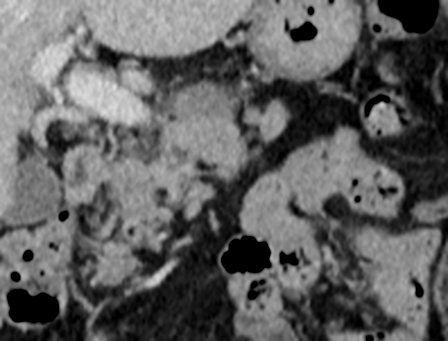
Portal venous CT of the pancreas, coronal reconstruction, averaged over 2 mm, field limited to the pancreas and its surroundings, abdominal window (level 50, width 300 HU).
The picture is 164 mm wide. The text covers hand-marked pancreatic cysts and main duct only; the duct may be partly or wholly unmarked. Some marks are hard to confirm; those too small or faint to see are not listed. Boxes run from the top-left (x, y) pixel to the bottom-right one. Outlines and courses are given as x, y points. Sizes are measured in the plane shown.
A single pancreatic lesion appears as two separate cystic areas that join on other planes. They are listed from left to right on the picture. The first is about 19 x 10 mm. The second is about 4 mm. The attenuation of the first is about 10 HU; the surrounding tissue measures about 55 HU. Position of the first part: (117, 132) to (166, 159). Second part: (176, 150).